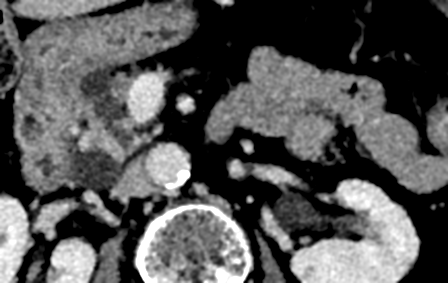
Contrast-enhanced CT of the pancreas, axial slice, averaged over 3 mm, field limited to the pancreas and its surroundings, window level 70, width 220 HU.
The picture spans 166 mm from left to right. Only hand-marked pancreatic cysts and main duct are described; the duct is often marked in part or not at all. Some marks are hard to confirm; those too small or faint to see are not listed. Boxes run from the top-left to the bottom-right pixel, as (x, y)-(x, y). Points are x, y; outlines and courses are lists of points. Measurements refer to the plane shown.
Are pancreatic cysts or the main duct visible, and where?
Pancreatic cystic lesion, about 1.4 x 1.1 cm in this plane. It measures about 10 HU. It lies less than 1 mm from the main pancreatic duct on this image. A 20 mm stretch of the main pancreatic duct lies in the plane, 5 to 7 mm in diameter. Position of the cyst: (79, 68)-(112, 98). Course of the main duct: (106, 103) (110, 124) (124, 142).